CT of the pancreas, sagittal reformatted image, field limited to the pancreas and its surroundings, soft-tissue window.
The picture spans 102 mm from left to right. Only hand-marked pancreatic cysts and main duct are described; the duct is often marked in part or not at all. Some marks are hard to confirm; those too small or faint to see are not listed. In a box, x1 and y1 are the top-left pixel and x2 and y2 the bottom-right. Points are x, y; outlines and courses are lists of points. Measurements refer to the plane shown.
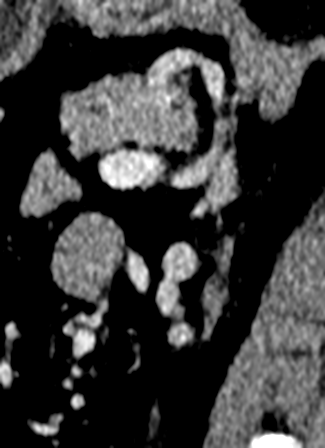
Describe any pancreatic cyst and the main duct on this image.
No pancreatic cyst is seen on this plane. The main pancreatic duct is cut across, about 2 mm wide. Position of the main duct: (95, 111).